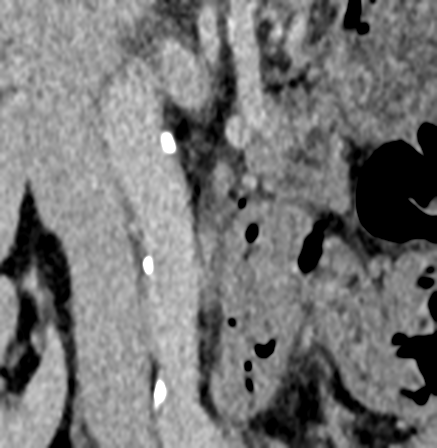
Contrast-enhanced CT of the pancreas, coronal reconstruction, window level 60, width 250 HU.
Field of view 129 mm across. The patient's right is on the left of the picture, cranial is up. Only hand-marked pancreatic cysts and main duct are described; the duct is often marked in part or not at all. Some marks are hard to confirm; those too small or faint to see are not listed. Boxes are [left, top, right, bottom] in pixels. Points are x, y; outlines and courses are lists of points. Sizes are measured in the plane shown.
FINDINGS: Two pancreatic cystic lesions are seen on this plane. They are listed from left to right, the upper first where one lies above another. The first is about 6 x 5 mm. The second measures about 5 mm. The distance from the first to the main pancreatic duct is about 3 mm. The second comes within 1 mm of the main duct here. The main pancreatic duct runs in this plane for about 11 mm, about 4 mm in caliber. Position of the first cyst: [308, 129, 327, 144]. Second cyst at [308, 160, 325, 168]. Course of the main duct: 293,154 313,168.
IMPRESSION: Two pancreatic cysts in this view. Main pancreatic duct up to about 4 mm in this view.